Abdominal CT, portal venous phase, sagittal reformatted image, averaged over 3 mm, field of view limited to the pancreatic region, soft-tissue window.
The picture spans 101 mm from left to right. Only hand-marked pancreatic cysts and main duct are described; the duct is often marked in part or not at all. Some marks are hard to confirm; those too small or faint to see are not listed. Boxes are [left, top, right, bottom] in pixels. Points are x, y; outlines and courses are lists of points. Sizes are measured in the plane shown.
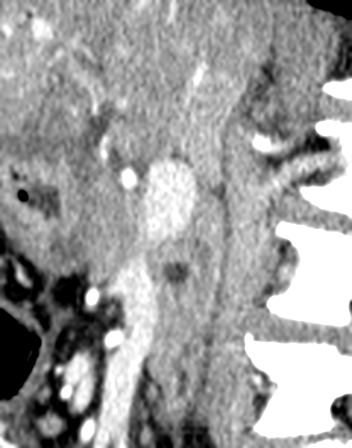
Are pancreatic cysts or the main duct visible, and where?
Pancreatic cystic lesion, about 9 x 7 mm in this plane. Its attenuation is about 15 HU. Cyst at [165, 260, 189, 291].